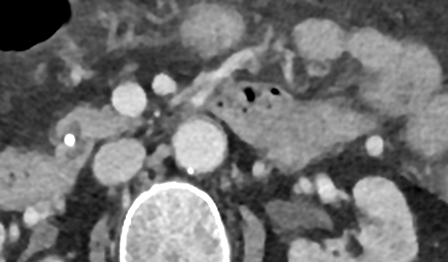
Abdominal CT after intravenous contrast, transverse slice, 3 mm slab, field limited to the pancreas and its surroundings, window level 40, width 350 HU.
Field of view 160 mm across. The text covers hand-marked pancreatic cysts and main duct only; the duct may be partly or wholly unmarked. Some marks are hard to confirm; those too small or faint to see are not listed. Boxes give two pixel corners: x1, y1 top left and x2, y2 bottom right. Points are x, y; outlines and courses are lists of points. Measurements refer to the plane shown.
There is a pancreatic cyst, measuring about 5 mm on this slice. The main pancreatic duct is cut across, about 4 mm in caliber. Position of the cyst: x1=69 y1=122 x2=80 y2=135. Main duct at (82, 145).